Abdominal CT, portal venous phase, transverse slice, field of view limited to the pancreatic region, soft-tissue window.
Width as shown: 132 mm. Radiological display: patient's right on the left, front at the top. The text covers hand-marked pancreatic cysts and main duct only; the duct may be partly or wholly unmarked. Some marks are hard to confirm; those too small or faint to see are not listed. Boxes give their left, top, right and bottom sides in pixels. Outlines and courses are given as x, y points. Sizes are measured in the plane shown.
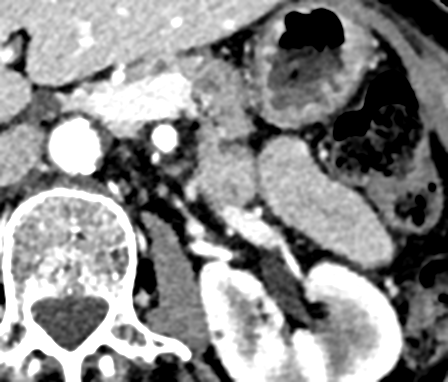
Findings: No pancreatic cyst is seen on this slice. The main pancreatic duct is cut across, about 2 mm wide. Main duct: (160, 66).
IMPRESSION: Main duct up to about 2 mm wide where seen.